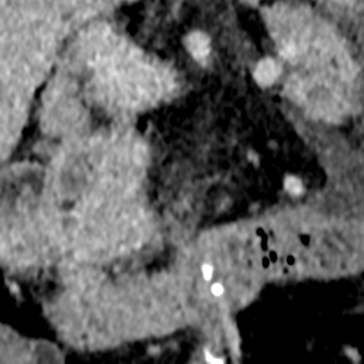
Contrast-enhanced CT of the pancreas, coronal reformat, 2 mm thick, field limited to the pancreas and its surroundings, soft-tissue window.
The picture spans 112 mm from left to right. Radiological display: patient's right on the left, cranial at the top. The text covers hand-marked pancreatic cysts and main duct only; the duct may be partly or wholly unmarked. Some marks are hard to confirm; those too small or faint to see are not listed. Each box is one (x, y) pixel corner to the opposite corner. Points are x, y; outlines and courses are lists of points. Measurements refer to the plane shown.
{"cysts": "This plane shows a cyst in the pancreas, about 5 mm.", "position": "Cyst: (69, 203).", "impression": "5 mm cyst in the pancreas."}